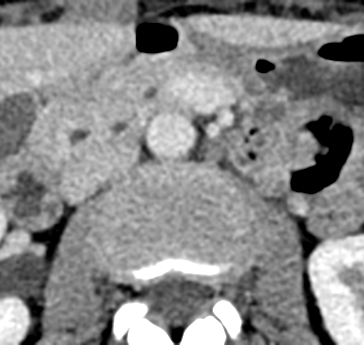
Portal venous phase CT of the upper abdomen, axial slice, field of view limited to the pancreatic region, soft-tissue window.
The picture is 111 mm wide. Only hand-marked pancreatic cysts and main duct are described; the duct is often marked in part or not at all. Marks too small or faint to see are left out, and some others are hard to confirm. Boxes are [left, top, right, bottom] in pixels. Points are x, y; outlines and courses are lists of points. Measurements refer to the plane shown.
Description: A cyst is seen in the pancreas; it measures about 4 mm here. Cyst at (150, 92).
IMPRESSION: Pancreatic cyst.